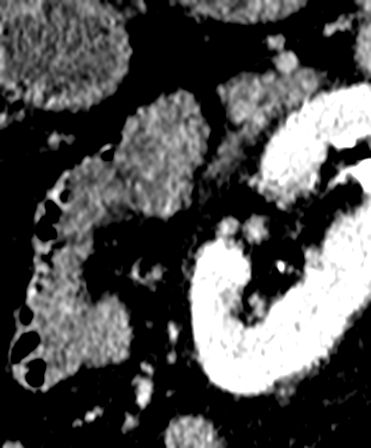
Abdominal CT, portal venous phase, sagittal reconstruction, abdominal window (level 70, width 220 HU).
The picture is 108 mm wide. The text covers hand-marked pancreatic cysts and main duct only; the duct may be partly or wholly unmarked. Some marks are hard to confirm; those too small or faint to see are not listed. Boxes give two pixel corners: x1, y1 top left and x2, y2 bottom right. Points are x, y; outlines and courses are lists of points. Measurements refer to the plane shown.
Findings: No pancreatic cyst is seen on this plane. The main duct crosses this plane, about 3 mm in caliber. Main duct at (265, 98).
Summary: Main duct up to about 3 mm wide where seen.